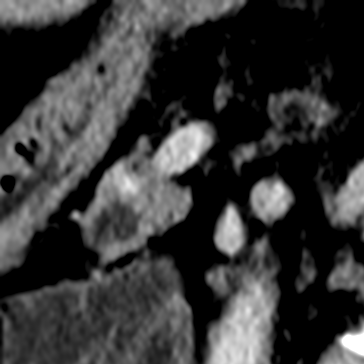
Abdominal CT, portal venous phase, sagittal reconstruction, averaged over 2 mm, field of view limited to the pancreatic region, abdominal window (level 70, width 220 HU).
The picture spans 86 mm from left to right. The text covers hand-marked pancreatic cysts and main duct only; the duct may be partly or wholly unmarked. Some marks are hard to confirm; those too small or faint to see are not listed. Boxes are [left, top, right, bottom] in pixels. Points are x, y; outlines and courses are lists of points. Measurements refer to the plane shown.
FINDINGS: A cystic lesion is seen in the pancreas; it measures about 13 by 9 mm here. Its attenuation is about 10 HU. Position of the cyst: [92, 201, 137, 246].
Summary: Pancreatic cystic lesion.